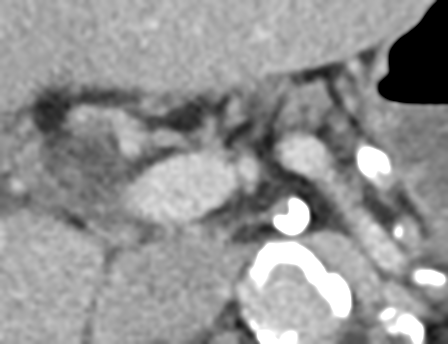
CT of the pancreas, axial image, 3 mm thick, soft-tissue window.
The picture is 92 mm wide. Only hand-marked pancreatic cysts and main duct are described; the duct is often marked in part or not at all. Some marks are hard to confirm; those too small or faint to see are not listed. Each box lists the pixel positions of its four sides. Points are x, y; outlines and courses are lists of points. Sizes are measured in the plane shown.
There is a pancreatic cystic lesion, measuring about 3 mm on this slice. Position of the cyst: (252, 102).